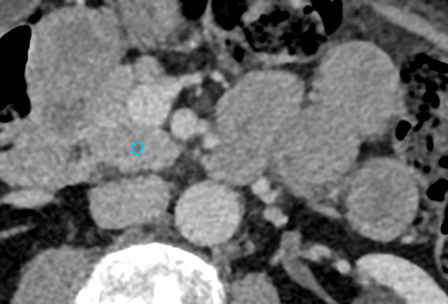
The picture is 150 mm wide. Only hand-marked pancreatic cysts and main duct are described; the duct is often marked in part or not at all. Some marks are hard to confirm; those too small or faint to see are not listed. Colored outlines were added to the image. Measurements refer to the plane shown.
Portal venous phase CT of the upper abdomen, transverse slice, 3 mm slab, field limited to the pancreas and its surroundings, window level 50, width 300 HU.
The blue outline marks the main pancreatic duct. This slice does not pass through a cyst. The main pancreatic duct is cut across, about 3 mm in diameter.